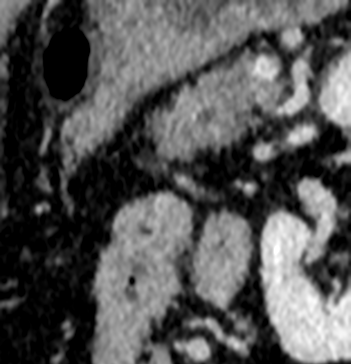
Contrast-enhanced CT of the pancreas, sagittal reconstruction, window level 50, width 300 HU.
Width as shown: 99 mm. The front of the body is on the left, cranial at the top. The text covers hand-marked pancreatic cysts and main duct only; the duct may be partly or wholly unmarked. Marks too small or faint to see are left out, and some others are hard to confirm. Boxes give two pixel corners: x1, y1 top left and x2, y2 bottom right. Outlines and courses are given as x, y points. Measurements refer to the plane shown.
A cyst is seen in the pancreas; it measures about 7 x 4 mm here. Position of the cyst: x1=197 y1=107 x2=214 y2=127.